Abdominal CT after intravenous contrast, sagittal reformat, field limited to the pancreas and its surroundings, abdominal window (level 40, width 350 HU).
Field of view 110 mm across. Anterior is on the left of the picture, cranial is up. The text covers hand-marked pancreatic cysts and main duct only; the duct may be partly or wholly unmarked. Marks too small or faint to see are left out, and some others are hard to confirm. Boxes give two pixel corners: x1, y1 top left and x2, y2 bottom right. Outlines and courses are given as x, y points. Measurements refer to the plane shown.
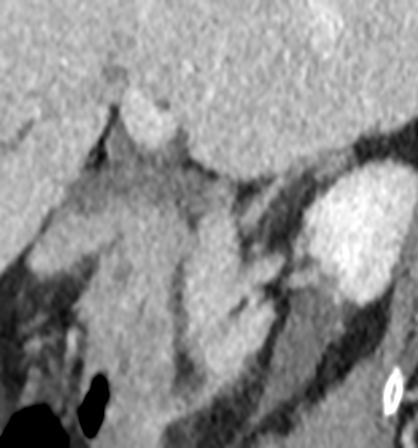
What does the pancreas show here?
No pancreatic cyst is seen on this plane. The main duct crosses this plane, about 4 mm in caliber. Position of the main duct: (123, 272).